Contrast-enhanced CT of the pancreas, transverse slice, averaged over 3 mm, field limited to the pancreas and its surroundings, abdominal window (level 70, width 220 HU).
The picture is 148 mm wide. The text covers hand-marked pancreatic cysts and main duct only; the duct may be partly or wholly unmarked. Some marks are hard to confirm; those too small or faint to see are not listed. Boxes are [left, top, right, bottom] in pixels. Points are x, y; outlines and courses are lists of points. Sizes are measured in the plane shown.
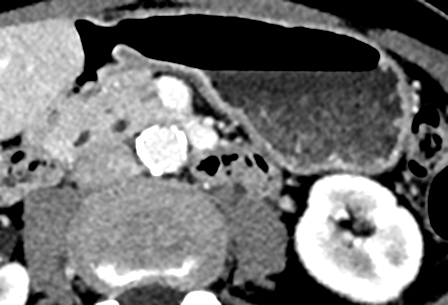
Description: This slice does not pass through a cyst. The main pancreatic duct is cut across, about 4 mm in caliber. Main duct: (120, 126).
IMPRESSION: Main pancreatic duct up to about 4 mm in this view.